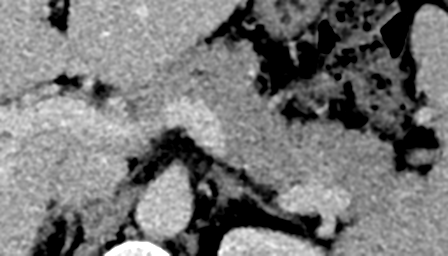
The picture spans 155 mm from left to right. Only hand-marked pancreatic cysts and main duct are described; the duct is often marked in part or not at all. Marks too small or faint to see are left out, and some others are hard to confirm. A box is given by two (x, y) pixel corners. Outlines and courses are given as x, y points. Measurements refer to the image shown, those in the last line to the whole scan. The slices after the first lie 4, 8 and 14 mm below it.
Portal venous CT of the pancreas, series of 4 axial images, cranial to caudal, soft-tissue window.
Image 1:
The main pancreatic duct is cut across, about 2 mm in diameter. Main duct: (197, 72).
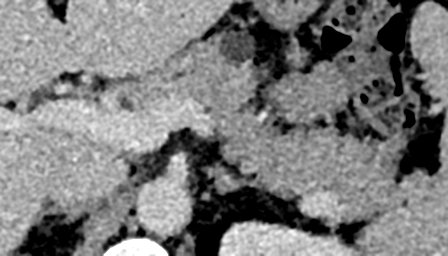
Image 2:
This slice shows a cyst in the pancreas, about 13 mm. It measures about 10 HU. The main duct crosses this plane, about 2 mm wide. Cyst at (220, 28)-(254, 64). Position of the main duct: (178, 75).
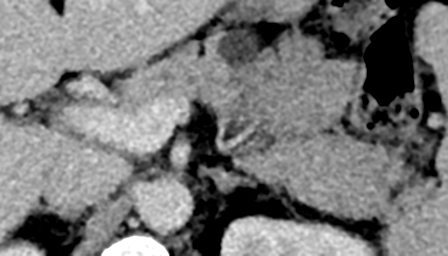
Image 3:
A cyst is seen in the pancreas; it measures about 1.5 x 1.4 cm here. The main duct crosses this plane, about 2 mm in caliber. Cyst at (218, 27)-(258, 67). Main duct: (166, 76).
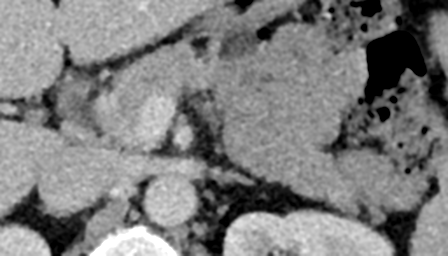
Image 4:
A cyst is seen in the pancreas; it measures about 9 by 8 mm here. Cyst at (230, 34)-(255, 56).
IMPRESSION: Pancreatic cyst, up to 18 mm.